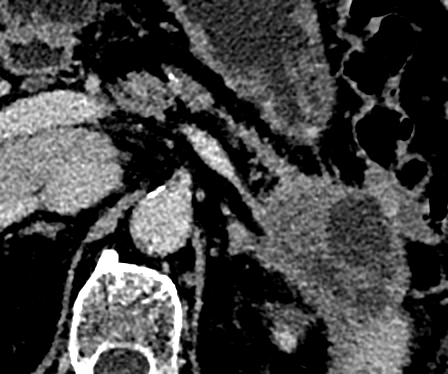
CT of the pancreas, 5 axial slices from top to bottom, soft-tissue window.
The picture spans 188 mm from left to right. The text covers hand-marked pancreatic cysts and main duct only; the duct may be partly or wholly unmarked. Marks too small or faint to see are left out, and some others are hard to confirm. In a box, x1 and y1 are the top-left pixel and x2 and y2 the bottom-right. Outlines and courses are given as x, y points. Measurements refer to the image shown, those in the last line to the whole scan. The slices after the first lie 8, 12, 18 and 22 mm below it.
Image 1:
This slice shows a cyst in the pancreas, about 7 x 5 mm. Cyst: x1=226 y1=132 x2=237 y2=146.
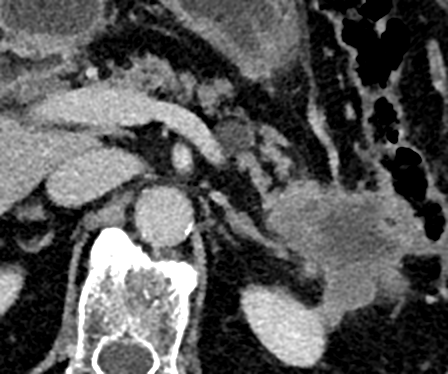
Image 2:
There is a pancreatic cyst, measuring about 17 by 14 mm on this slice. Position of the cyst: x1=214 y1=120 x2=249 y2=154.
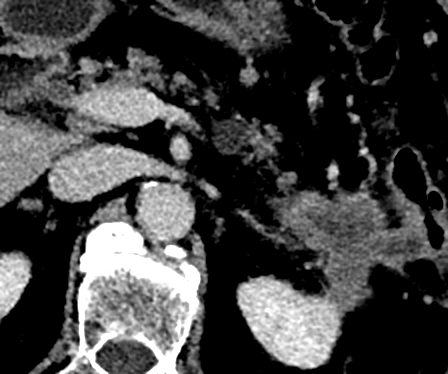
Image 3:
This slice shows a cyst in the pancreas, about 16 x 15 mm. Cyst at x1=211 y1=119 x2=247 y2=154.
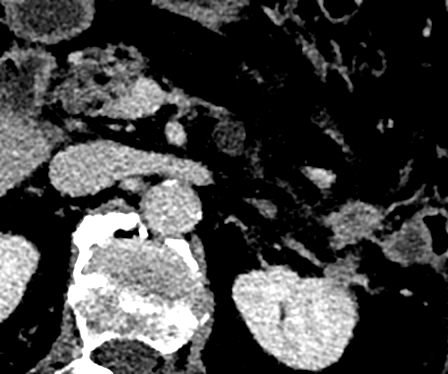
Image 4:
A cyst is seen in the pancreas; it measures about 16 x 14 mm here. It measures about 0 HU. Cyst: x1=212 y1=119 x2=244 y2=153.
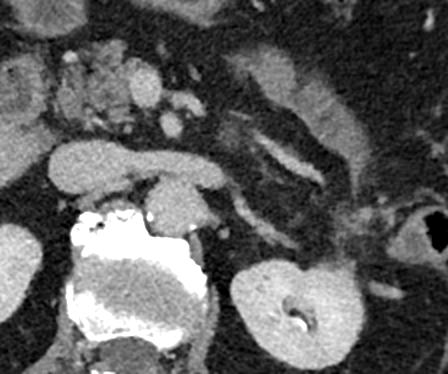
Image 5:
This slice shows a cyst in the pancreas, about 11 x 8 mm. Cyst: x1=220 y1=122 x2=237 y2=147.
Conclusion: The largest cyst measures up to 27 mm.